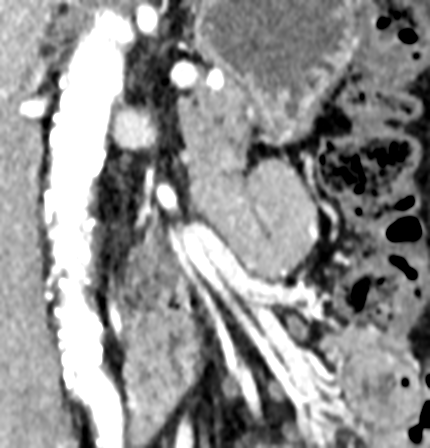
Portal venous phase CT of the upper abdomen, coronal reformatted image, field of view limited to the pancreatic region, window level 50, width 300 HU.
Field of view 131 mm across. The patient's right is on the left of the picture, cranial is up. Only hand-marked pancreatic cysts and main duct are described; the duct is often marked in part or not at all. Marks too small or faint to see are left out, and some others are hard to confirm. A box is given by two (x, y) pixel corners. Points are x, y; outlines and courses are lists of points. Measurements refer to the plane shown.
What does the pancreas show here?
The main pancreatic duct meets this plane in two places, about 2 mm wide. Position of the first duct segment: (219, 121). Second duct segment at (227, 137).